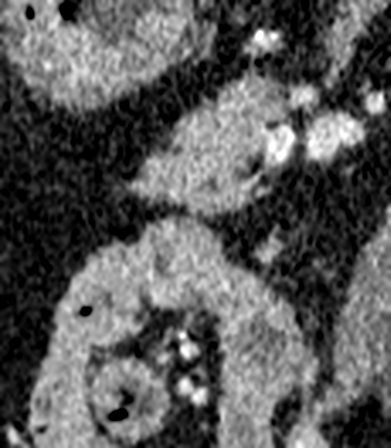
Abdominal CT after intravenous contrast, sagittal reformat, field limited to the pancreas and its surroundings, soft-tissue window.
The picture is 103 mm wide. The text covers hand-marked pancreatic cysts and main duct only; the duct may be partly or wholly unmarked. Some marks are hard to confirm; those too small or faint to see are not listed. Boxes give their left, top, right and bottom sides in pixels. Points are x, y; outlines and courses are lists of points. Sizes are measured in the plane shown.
Description: This plane shows a cystic lesion in the pancreas, about 5 mm. Cyst at left=202, top=174, right=216, bottom=192.
Impression: Pancreatic cystic lesion, up to 5 mm.